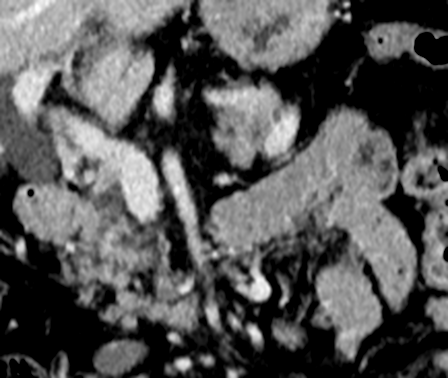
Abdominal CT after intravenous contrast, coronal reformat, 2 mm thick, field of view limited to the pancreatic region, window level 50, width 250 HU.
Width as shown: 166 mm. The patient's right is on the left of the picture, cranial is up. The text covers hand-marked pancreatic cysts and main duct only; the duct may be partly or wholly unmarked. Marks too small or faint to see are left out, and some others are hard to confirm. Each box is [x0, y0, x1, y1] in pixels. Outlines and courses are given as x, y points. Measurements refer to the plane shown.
Pancreatic cystic lesion, about 11 by 4 mm in this plane. The main duct crosses this plane, about 7 mm wide. The edge of the cyst runs through 109,215 114,215 118,217 118,220 115,223 110,223 104,236 100,238 96,234 97,226 105,221 105,217. Position of the main duct: (111, 199).